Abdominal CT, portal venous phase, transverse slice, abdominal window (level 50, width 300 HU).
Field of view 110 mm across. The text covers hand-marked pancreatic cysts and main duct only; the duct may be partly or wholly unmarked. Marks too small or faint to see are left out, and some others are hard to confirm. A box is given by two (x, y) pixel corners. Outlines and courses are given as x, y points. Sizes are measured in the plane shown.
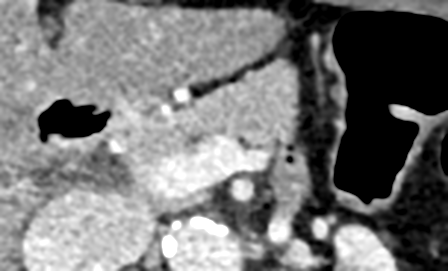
This slice does not pass through a cyst. The main duct crosses this plane, about 2 mm in caliber. Position of the main duct: (194, 139).